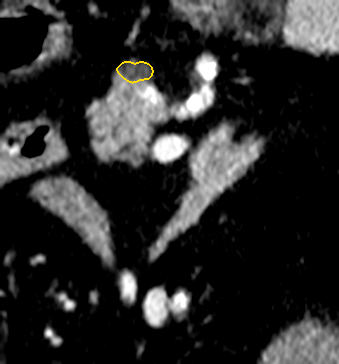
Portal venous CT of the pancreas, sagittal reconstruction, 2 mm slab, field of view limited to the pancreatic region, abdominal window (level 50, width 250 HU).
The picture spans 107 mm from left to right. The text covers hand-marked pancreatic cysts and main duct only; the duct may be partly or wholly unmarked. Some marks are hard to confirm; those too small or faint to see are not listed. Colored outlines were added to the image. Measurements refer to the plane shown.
- Outlines: The yellow outline marks a pancreatic cyst.
- Cysts: This plane shows a cystic lesion in the pancreas, about 11 x 5 mm.
- Impression: Cystic lesion in the pancreas.